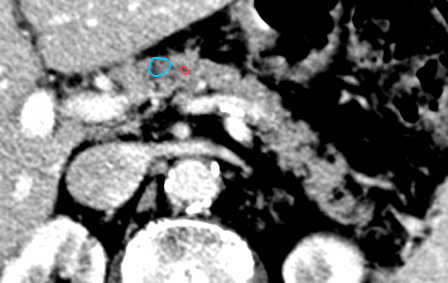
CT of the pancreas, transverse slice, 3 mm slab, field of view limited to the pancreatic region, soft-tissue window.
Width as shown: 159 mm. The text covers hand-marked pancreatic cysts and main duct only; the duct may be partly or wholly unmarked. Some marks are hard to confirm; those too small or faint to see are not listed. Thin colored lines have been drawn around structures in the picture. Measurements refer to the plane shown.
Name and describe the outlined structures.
The structure outlined in blue is a cystic lesion of the pancreas. The red outline marks the main pancreatic duct. This slice shows a cyst in the pancreas, about 7 x 6 mm. The main pancreatic duct is cut across, about 2 mm in diameter.